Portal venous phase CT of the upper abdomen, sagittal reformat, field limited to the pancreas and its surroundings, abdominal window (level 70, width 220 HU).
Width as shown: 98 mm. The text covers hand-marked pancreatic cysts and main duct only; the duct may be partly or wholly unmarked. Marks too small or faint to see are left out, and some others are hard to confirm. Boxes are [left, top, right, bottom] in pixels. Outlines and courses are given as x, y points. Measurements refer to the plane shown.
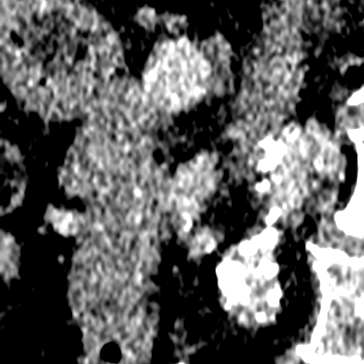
Findings: This plane shows a cyst in the pancreas, about 10 x 5 mm. Cyst: [141, 121, 178, 138].
Summary: Pancreatic cyst.